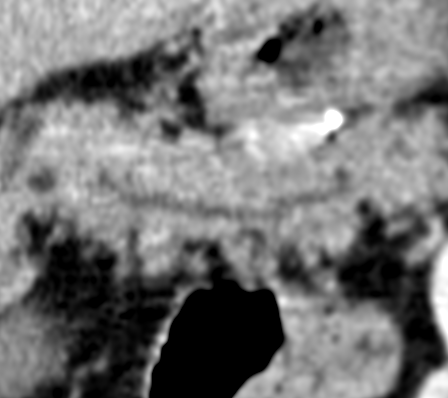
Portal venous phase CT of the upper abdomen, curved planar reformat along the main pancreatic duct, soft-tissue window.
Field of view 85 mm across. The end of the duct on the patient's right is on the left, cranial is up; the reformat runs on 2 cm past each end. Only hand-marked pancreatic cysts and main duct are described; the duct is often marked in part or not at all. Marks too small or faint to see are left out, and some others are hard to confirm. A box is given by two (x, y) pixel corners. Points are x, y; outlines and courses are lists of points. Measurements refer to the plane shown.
Pancreatic cystic lesion, about 7 x 2 mm in this plane. A 50 mm stretch of the main pancreatic duct lies in the plane, about 3 mm wide. Cyst: (10, 130)-(30, 160). Course of the main duct: (103, 180) (141, 199) (201, 210) (248, 213) (304, 197) (345, 184).